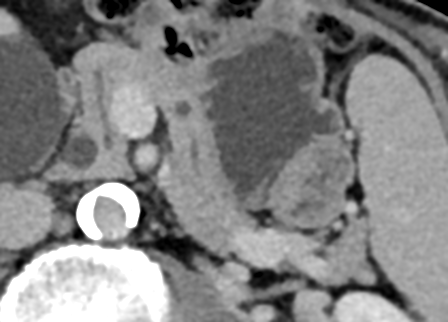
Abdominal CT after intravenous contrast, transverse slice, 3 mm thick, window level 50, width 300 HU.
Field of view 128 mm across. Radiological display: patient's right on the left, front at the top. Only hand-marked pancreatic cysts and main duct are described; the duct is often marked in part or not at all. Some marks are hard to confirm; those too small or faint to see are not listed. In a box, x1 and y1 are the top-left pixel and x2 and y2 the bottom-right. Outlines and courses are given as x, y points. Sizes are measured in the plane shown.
On this image: There is a pancreatic cystic lesion, measuring about 5 mm on this slice. The main pancreatic duct meets this plane in three places, 2 to 4 mm in diameter. Cyst at x1=174 y1=100 x2=190 y2=116. The first duct segment runs through 97,73 103,112. Second duct segment at (107, 139). Position of the third duct segment: (194, 150).
Impression: Pancreatic cystic lesion. Main pancreatic duct up to about 4 mm in this view.